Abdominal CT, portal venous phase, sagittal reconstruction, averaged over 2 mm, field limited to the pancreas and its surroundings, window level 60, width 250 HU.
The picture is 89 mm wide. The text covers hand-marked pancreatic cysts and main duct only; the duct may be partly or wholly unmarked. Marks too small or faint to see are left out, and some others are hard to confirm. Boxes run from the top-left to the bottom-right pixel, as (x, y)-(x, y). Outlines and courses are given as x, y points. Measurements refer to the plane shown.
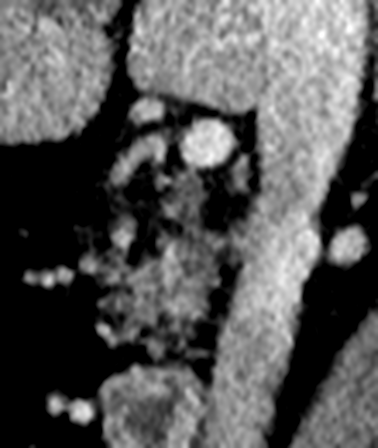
On this image: A cyst is seen in the pancreas; it measures about 10 by 7 mm here. Cyst at (130, 223)-(158, 262).
Impression: Pancreatic cyst, up to 10 mm.